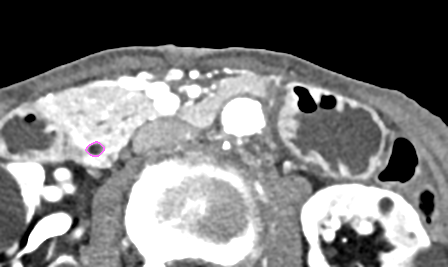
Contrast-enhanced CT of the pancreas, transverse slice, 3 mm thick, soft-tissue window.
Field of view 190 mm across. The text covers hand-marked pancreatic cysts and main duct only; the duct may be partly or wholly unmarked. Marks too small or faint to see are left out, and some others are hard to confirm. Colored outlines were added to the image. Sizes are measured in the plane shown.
The structure outlined in pink is the main pancreatic duct. No pancreatic cyst is seen on this slice. The main duct crosses this plane, about 5 mm in diameter.